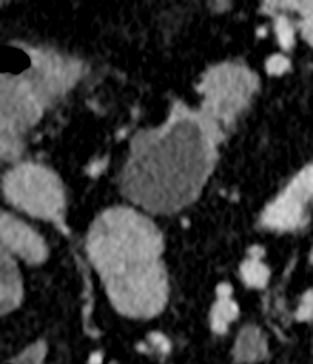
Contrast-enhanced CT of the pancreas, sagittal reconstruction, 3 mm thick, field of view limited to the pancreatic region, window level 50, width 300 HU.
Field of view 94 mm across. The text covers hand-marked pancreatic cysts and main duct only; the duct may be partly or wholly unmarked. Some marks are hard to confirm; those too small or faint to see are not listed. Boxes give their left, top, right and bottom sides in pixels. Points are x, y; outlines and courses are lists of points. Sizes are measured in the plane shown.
Findings: This plane shows a cyst in the pancreas, about 32 x 24 mm. It measures about 0 HU. The edge of the cyst runs through (181, 119) (187, 119) (196, 123) (201, 132) (204, 140) (205, 182) (197, 193) (198, 200) (195, 203) (181, 208) (174, 214) (152, 214) (136, 202) (119, 193) (117, 177) (126, 163) (139, 157) (140, 147) (142, 145) (161, 138).
Impression: Pancreatic cyst, up to 32 mm.